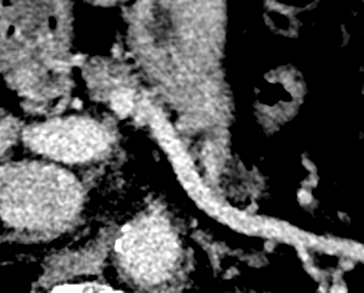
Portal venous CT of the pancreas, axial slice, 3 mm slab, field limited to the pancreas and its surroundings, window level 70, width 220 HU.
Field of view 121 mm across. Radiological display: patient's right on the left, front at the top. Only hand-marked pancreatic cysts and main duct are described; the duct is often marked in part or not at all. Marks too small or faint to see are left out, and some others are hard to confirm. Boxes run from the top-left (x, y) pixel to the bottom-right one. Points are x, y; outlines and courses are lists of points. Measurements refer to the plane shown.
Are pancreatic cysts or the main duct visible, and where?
There is a pancreatic cystic lesion, measuring about 11 by 10 mm on this slice. It measures about -5 HU. The edge of the cyst runs through 227,160 233,160 236,167 248,179 247,184 240,190 225,190 218,185 218,177 224,171 224,165.